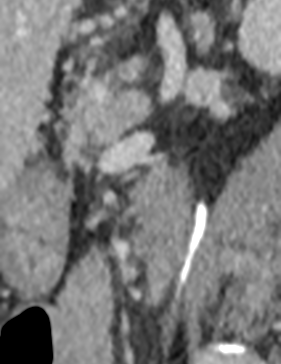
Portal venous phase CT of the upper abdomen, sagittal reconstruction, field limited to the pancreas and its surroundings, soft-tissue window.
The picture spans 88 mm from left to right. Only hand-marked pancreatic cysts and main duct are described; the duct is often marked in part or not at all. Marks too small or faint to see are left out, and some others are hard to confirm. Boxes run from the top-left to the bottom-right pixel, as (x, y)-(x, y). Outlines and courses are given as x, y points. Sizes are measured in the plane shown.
There is a pancreatic cyst, measuring about 4 mm on this plane. Cyst at (89, 141).